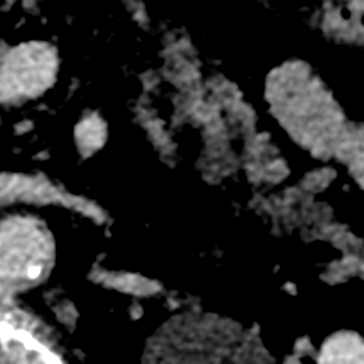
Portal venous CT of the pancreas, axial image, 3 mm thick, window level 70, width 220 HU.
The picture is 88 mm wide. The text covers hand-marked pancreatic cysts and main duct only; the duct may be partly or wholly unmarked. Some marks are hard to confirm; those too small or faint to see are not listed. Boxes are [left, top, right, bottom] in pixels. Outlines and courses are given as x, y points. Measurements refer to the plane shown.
Pancreatic cyst, about 11 by 9 mm in this plane. It measures about 10 HU. Position of the cyst: [199, 138, 236, 178].